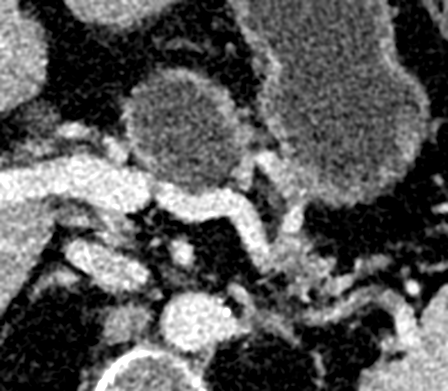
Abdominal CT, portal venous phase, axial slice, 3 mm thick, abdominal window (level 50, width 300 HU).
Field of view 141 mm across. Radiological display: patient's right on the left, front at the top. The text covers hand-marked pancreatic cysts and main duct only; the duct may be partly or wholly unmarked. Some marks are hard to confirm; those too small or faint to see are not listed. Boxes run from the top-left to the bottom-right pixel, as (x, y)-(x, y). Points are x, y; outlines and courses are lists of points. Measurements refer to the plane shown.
FINDINGS: This slice shows a cyst in the pancreas, about 4.0 x 2.8 cm. Its attenuation is about 10 HU. Cyst at (131, 76)-(237, 191).
IMPRESSION: Pancreatic cyst.